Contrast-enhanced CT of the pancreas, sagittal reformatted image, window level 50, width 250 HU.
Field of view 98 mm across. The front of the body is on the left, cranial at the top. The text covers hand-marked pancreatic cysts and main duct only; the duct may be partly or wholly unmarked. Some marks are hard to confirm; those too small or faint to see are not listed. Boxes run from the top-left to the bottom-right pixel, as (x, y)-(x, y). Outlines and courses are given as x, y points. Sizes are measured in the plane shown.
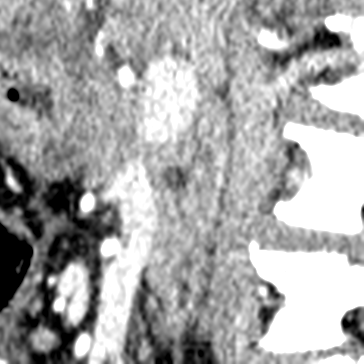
{"cysts": "This plane shows a cyst in the pancreas, about 9 x 7 mm.", "measurements": "It measures about 25 HU.", "main duct": "The main pancreatic duct is cut across, about 2 mm in caliber.", "position": "Cyst at (164, 164)-(191, 197). Main duct at (131, 132).", "impression": "Pancreatic cyst. Main duct up to about 2 mm wide where seen."}